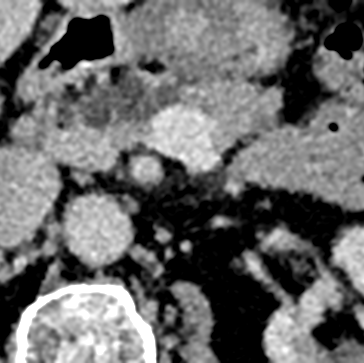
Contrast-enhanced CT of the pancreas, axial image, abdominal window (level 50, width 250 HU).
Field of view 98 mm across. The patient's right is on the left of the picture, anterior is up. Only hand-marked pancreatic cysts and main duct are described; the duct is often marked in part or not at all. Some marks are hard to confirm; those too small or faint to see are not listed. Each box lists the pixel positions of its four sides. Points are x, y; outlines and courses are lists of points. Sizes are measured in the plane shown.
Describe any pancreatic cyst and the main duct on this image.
A cyst is seen in the pancreas; it measures about 27 by 14 mm here. Its attenuation is about 15 HU. The edge of the cyst runs through (126, 74) (136, 75) (146, 85) (154, 89) (166, 85) (170, 86) (178, 96) (169, 103) (155, 109) (144, 123) (137, 120) (119, 120) (100, 128) (93, 128) (87, 125) (83, 119) (83, 103) (88, 94) (97, 87) (109, 86) (117, 82).